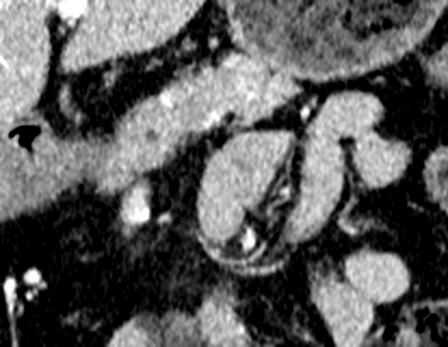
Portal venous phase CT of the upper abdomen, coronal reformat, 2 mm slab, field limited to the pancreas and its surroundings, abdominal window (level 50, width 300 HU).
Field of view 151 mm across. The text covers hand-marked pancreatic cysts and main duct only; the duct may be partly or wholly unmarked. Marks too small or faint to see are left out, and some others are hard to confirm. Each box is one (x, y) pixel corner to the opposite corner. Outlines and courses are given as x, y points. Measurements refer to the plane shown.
This plane shows a cyst in the pancreas, about 6 mm. Cyst: (144, 128) to (160, 145).